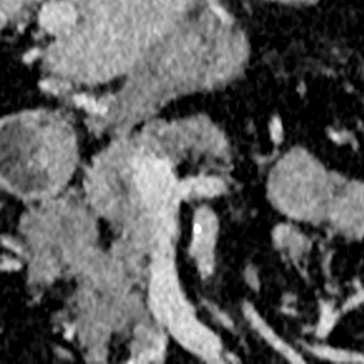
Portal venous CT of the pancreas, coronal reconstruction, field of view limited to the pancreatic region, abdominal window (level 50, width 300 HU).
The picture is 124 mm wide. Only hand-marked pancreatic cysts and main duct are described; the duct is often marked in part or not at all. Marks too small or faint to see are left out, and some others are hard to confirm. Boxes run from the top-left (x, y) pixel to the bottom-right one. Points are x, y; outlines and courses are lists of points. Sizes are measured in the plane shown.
This plane shows a cyst in the pancreas, about 4 mm. Position of the cyst: (98, 292).